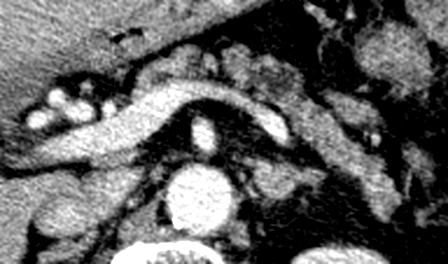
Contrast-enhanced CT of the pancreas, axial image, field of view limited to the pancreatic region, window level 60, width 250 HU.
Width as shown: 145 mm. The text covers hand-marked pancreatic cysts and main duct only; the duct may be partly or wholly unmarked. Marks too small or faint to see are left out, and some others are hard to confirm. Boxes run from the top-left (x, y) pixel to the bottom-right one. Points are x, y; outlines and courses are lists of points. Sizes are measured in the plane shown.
FINDINGS: Pancreatic cyst, about 11 by 8 mm in this plane. Its attenuation is about -5 HU. The main pancreatic duct is cut across, about 4 mm in diameter. Cyst at (266, 67) to (293, 98). Main duct at (160, 77).
Conclusion: Cyst in the pancreas. Main duct up to about 4 mm wide where seen.